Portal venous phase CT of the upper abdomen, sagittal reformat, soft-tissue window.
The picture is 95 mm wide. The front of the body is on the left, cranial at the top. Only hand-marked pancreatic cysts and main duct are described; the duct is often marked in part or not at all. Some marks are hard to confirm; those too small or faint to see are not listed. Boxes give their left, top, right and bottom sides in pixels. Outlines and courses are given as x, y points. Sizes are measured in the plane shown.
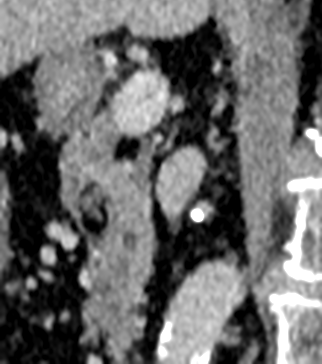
Description: There is a pancreatic cystic lesion, measuring about 3 mm on this plane. Cyst: (86, 135).
IMPRESSION: Cystic lesion in the pancreas.